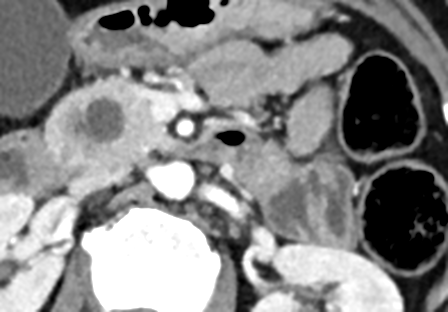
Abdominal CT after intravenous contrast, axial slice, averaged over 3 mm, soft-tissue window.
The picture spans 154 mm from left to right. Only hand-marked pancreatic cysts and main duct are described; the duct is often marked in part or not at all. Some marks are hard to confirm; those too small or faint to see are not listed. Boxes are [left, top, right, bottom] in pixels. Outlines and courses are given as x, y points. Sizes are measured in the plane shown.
Description: Pancreatic cystic lesion, about 16 x 14 mm in this plane. Its attenuation is about 15 HU. Cyst: [84, 97, 124, 143].
Impression: Cystic lesion in the pancreas.